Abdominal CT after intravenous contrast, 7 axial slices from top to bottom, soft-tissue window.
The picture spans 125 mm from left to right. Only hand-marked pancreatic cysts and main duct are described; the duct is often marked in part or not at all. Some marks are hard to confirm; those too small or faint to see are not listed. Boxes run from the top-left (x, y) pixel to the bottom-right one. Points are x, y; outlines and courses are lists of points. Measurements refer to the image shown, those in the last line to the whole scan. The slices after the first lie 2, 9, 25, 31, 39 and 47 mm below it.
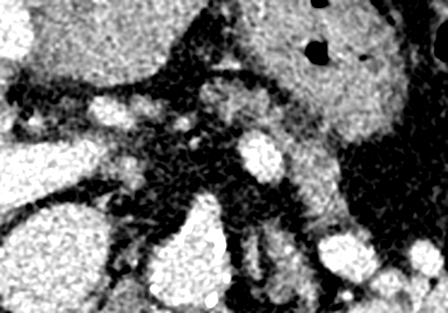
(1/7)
There is a pancreatic cystic lesion, measuring about 12 x 10 mm on this slice. Cyst at (281, 102) to (320, 141).
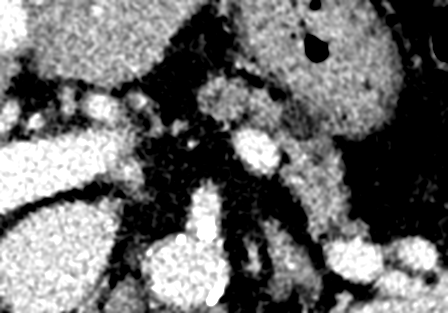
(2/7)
Two pancreatic cystic lesions are seen on this slice. From left to right on the picture: The first is about 11 x 8 mm. The second measures about 4 mm. First cyst: (281, 104) to (316, 140). Position of the second cyst: (316, 159).
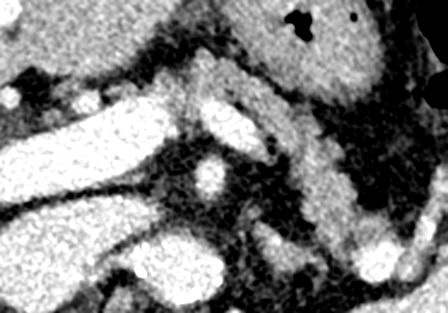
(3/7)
Pancreatic cystic lesion, about 4 mm in this plane. Position of the cyst: (295, 113).
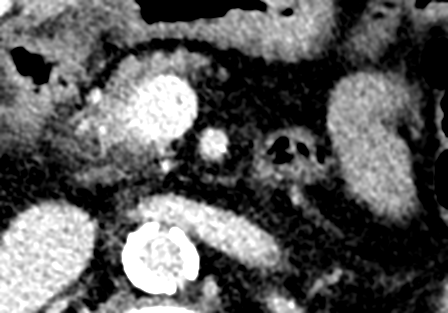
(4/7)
The main duct crosses this plane, about 2 mm wide. Main duct at (138, 76).
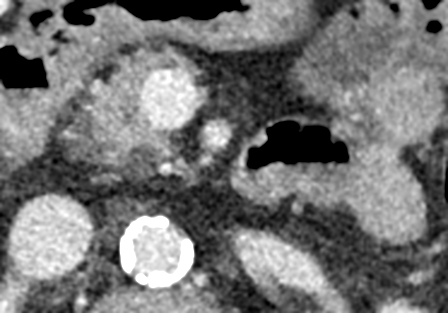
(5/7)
The main pancreatic duct is cut across, about 3 mm in diameter. Position of the main duct: (123, 108).
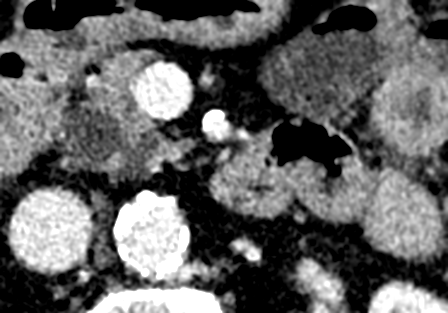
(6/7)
A cystic lesion is seen in the pancreas; it measures about 26 x 18 mm here. Position of the cyst: (68, 109) to (158, 182).
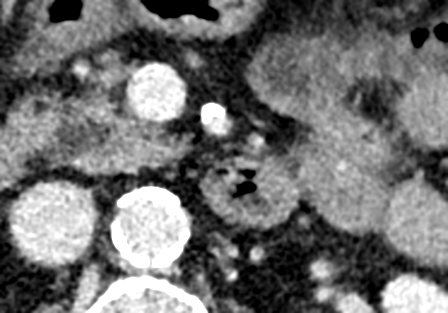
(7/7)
This slice shows a cystic lesion in the pancreas, about 19 by 10 mm. Cyst at (57, 118) to (123, 154).
Conclusion: Largest pancreatic cystic lesion up to 37 mm.